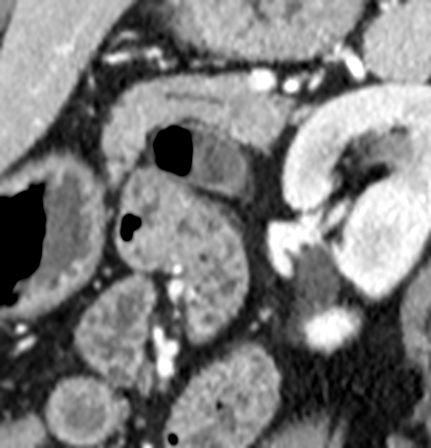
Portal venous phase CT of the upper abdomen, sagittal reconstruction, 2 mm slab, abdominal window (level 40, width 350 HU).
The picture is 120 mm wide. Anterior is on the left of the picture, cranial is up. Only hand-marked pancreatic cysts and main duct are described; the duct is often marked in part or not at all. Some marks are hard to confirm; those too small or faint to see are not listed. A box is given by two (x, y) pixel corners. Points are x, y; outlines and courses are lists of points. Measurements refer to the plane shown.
{"cysts": "This plane does not pass through a cyst.", "main duct": "The main pancreatic duct runs in this plane for about 15 mm, about 2 mm in diameter.", "position": "Course of the main duct: (169, 94) (199, 98) (219, 102).", "impression": "Main pancreatic duct up to about 2 mm in this view."}